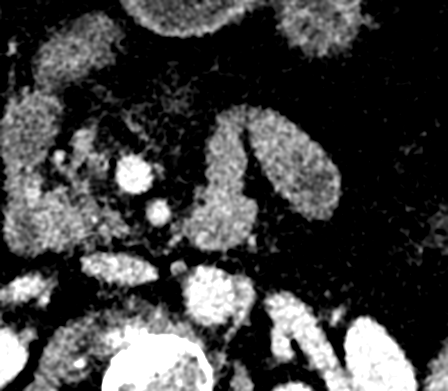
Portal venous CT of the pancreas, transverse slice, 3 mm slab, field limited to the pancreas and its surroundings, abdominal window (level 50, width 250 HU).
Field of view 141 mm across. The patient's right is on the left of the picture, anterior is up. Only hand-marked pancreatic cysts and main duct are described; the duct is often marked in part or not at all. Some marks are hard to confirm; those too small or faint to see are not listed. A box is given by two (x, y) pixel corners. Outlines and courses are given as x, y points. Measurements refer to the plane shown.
There is a pancreatic cyst, measuring about 5 mm on this slice. Cyst: (172, 91)-(184, 107).